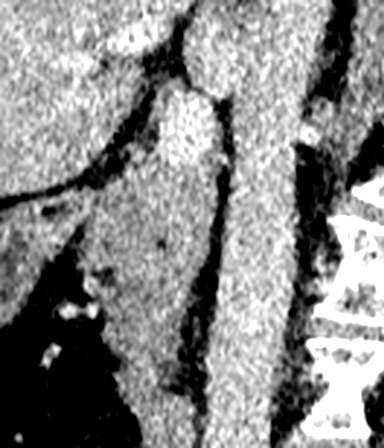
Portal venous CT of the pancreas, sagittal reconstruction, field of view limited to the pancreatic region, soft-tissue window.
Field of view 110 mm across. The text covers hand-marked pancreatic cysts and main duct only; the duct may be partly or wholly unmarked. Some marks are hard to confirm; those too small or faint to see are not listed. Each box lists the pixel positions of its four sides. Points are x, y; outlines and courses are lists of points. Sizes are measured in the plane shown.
- Cysts: A cyst is seen in the pancreas; it measures about 4 mm here.
- Position: Cyst: (162, 243).
- Impression: Cyst in the pancreas.